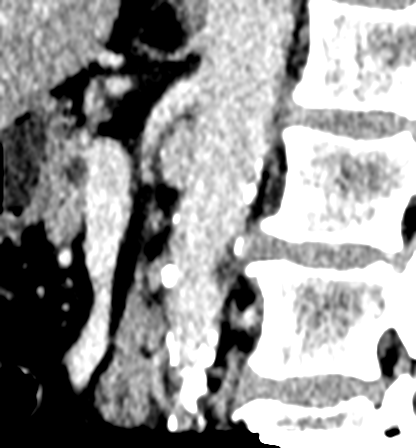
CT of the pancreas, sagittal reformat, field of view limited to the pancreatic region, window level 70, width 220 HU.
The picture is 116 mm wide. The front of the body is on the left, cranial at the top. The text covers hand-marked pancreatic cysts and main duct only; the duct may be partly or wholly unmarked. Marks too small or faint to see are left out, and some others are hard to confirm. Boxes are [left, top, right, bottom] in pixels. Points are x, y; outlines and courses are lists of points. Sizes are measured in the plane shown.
- Cysts: This plane does not pass through a cyst.
- Main duct: The main duct crosses this plane, about 5 mm in caliber.
- Position: Main duct at (74, 171).
- Impression: Main pancreatic duct up to about 5 mm in this view.